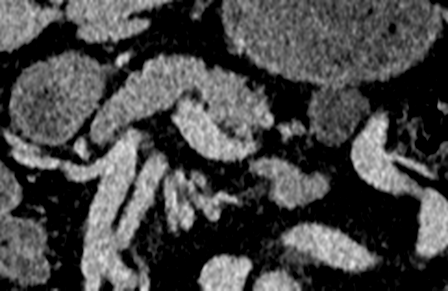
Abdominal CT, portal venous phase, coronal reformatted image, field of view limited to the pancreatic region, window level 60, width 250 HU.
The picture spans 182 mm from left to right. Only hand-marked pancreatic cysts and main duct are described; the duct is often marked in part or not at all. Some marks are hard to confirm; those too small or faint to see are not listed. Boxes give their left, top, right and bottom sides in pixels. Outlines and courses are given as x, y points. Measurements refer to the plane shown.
This plane shows a cystic lesion in the pancreas, about 2.7 x 2.4 cm. It measures about 5 HU. The edge of the cyst runs through (329, 86) (355, 89) (365, 97) (369, 104) (366, 113) (361, 116) (353, 133) (349, 135) (338, 146) (328, 144) (310, 133) (311, 122) (308, 117) (307, 111) (308, 108) (315, 103) (313, 93).